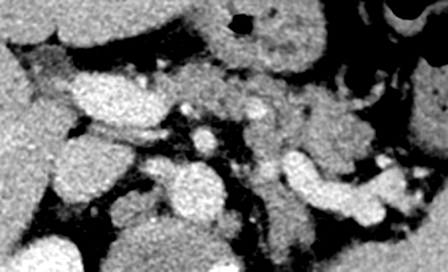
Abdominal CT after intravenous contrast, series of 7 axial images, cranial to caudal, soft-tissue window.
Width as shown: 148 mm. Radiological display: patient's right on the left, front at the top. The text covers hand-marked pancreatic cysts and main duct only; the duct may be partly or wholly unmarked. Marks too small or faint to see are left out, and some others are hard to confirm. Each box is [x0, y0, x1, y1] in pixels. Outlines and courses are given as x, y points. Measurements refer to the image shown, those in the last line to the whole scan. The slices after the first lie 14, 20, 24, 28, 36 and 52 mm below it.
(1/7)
This slice does not pass through a cyst. The main duct is cut in two separate segments on this slice, about 4 mm in caliber. First duct segment: (237, 87). Course of the second duct segment: 251,92 275,108 278,124.
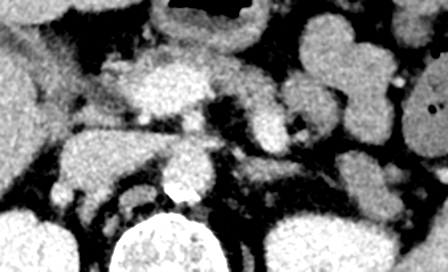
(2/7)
No pancreatic cyst is seen on this slice. The main pancreatic duct is cut across, about 4 mm in diameter. Main duct at (162, 57).
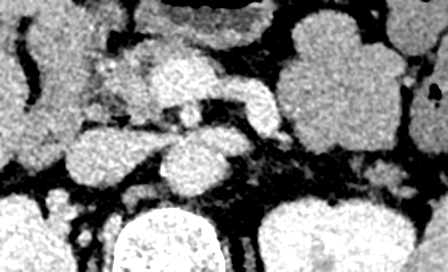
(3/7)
This slice does not pass through a cyst. The main pancreatic duct is cut across, about 4 mm in diameter. Main duct at (145, 64).
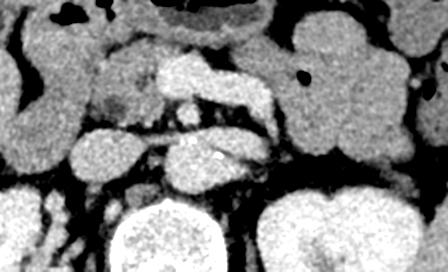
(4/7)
The main pancreatic duct is cut across, about 3 mm in caliber. Main duct at (141, 83).
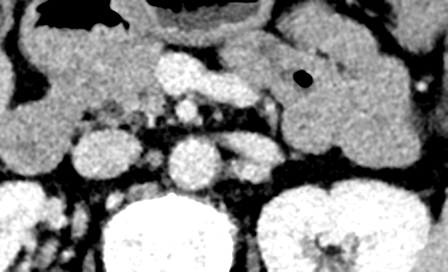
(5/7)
There is a pancreatic cystic lesion, measuring about 6 mm on this slice. The main duct crosses this plane, about 2 mm in diameter. Cyst: [129, 112, 145, 129]. Main duct: (142, 94).
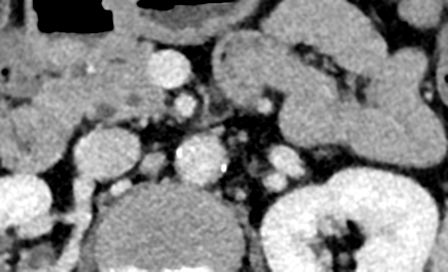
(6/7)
This slice does not pass through a cyst. The main pancreatic duct is cut across, about 4 mm in caliber. Main duct at (133, 99).
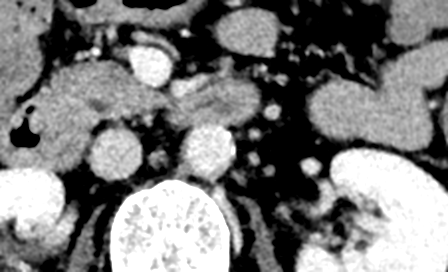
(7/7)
This slice does not pass through a cyst. The main duct crosses this plane, about 4 mm wide. Main duct: (98, 105).
IMPRESSION: Pancreatic cystic lesion, up to 7 mm. The main duct measures up to about 4 mm.